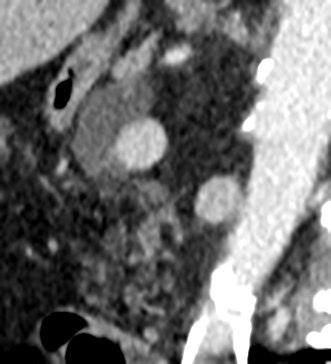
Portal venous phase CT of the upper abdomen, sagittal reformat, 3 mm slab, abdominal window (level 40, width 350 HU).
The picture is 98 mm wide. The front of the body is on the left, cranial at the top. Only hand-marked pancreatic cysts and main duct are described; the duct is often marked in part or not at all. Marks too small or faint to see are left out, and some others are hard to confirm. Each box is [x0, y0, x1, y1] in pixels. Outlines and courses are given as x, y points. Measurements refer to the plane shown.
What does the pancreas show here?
Pancreatic cyst, about 27 by 14 mm in this plane. Its attenuation is about 5 HU. Cyst at [81, 79, 152, 153].